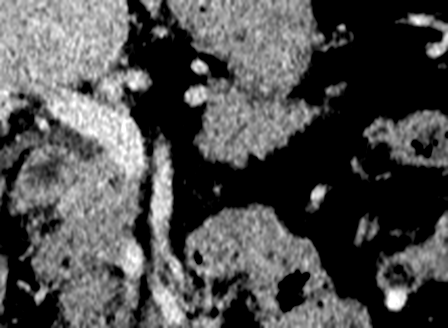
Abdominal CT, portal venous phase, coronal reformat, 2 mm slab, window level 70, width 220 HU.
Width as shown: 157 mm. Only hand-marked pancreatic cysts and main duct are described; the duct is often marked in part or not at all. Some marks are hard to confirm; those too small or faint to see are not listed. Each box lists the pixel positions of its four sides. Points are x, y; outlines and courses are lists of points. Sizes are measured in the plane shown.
FINDINGS: This plane does not pass through a cyst. The main duct is cut in two separate segments on this plane, 2 to 4 mm in caliber. Position of the first duct segment: (113, 183). Second duct segment at (236, 134).
Impression: Main pancreatic duct up to about 4 mm in this view.